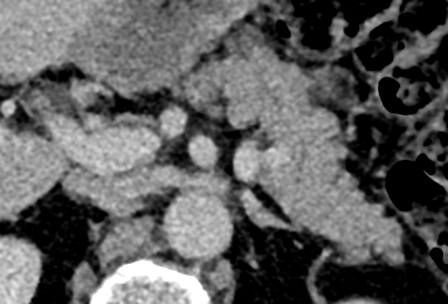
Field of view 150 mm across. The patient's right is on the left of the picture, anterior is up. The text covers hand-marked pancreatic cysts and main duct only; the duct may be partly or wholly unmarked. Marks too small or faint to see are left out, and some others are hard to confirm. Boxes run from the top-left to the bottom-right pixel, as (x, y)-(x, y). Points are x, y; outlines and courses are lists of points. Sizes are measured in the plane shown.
Portal venous CT of the pancreas, axial image, 3 mm slab, field limited to the pancreas and its surroundings, window level 60, width 250 HU.
On this image: The main pancreatic duct meets this plane in two places, about 2 mm in diameter. Course of the first duct segment: (300, 168) (304, 153). Position of the second duct segment: (298, 180).
Summary: Main pancreatic duct up to about 2 mm in this view.